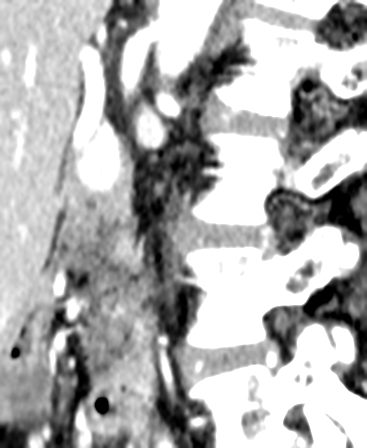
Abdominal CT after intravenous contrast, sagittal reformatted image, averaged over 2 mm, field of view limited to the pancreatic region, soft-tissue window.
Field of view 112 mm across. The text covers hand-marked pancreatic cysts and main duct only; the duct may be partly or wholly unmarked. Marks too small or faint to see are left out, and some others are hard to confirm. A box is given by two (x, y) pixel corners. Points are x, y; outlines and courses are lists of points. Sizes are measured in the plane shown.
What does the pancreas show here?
This plane does not pass through a cyst. The main pancreatic duct is cut across, about 2 mm wide. Position of the main duct: (90, 204).